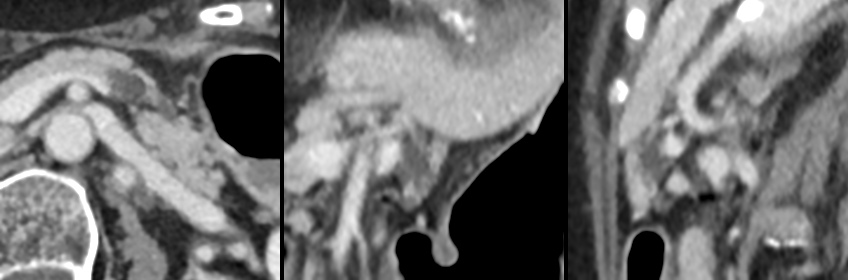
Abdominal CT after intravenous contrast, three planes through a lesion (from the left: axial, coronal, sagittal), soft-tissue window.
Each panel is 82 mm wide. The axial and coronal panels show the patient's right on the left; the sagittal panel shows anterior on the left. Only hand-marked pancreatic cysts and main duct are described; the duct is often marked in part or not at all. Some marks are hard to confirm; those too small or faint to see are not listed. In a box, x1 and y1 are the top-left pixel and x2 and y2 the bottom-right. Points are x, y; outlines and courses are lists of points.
All three panels show a cyst in the pancreas. Here it spans about 11 mm from side to side, 9 mm from front to back and 16 mm from top to bottom. Part of it lies outside these three planes; its longest dimension is about 21 mm. It measures about 10 HU. The main pancreatic duct is visible on the axial panel, about 3 mm wide. Cyst on the axial panel at x1=109 y1=70 x2=146 y2=100. Cyst on the coronal panel: x1=396 y1=133 x2=430 y2=187. Cyst on the sagittal panel at x1=639 y1=130 x2=668 y2=181.